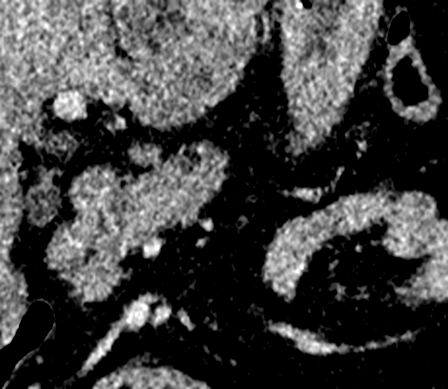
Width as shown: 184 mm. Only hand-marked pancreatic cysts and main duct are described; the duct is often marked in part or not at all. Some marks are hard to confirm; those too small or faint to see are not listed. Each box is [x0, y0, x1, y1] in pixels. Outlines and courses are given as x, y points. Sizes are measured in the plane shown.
Portal venous phase CT of the upper abdomen, coronal reformat, 2 mm slab, field of view limited to the pancreatic region, window level 60, width 250 HU.
{"cysts": "This plane shows a cyst in the pancreas, about 9 by 6 mm.", "measurements": "It measures about 15 HU, against about 50 HU in the tissue around it.", "position": "Position of the cyst: [178, 153, 198, 167].", "impression": "9 mm cyst in the pancreas."}